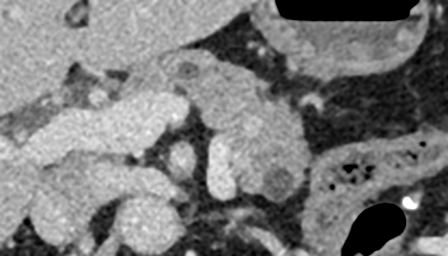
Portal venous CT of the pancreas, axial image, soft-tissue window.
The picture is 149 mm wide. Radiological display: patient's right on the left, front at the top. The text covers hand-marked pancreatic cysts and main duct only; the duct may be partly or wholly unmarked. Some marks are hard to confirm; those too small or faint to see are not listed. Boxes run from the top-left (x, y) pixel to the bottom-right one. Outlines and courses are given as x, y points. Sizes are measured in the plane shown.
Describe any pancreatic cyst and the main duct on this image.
This slice shows two cysts in the pancreas. From left to right on the picture: The first is about 8 by 7 mm. The second is about 11 mm. The attenuation of the first is about 10 HU. The attenuation of the second is about 10 HU. Position of the first cyst: (178, 61) to (198, 79). Second cyst at (263, 167) to (294, 199).